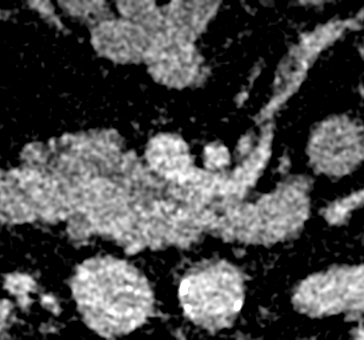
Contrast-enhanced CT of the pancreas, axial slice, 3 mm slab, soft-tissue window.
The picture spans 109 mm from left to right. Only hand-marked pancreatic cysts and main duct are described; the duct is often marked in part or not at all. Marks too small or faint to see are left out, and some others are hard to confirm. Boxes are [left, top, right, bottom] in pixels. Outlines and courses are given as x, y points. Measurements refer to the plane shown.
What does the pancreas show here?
A single pancreatic lesion appears as two separate cystic areas that join on other planes. They are listed from left to right, the upper first where one lies above another. The first is about 8 by 4 mm. The second measures about 3 mm. The edge of the first part runs through 140,186 145,188 153,186 158,187 162,190 165,197 163,200 158,201 142,190. Second part: (146, 202).